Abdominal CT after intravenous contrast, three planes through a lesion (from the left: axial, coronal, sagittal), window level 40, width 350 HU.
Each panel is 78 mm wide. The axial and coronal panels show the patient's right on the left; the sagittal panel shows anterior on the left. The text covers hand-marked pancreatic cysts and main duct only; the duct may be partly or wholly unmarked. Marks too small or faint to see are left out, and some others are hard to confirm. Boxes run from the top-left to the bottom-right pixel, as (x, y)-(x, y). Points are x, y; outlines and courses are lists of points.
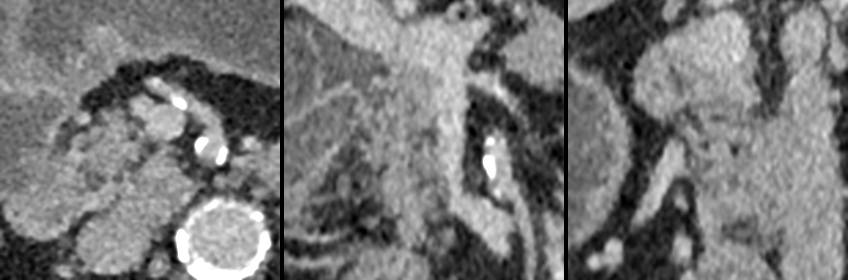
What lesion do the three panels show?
Pancreatic cyst, seen in three planes. Dimensions on these planes: 3 (transverse) x 3 (AP) x 4 (craniocaudal) mm. The main pancreatic duct is visible on the sagittal panel, about 3 mm in caliber. Cyst on the axial panel at (132, 136). Position of the cyst on the coronal panel: (416, 145). Cyst on the sagittal panel at (704, 144).